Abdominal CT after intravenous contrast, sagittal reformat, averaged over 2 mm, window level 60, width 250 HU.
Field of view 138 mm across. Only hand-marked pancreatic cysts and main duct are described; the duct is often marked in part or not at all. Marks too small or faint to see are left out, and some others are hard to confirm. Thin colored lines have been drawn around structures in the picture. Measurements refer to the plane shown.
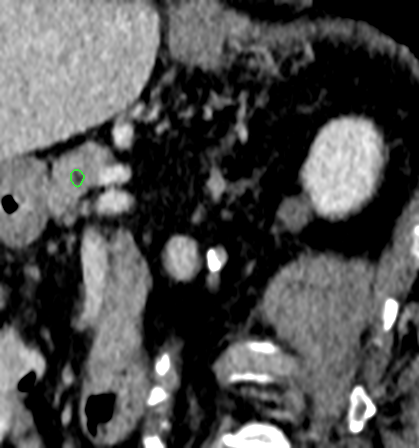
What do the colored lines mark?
The structure outlined in green is the main pancreatic duct. This plane does not pass through a cyst. The main duct crosses this plane, about 4 mm wide.